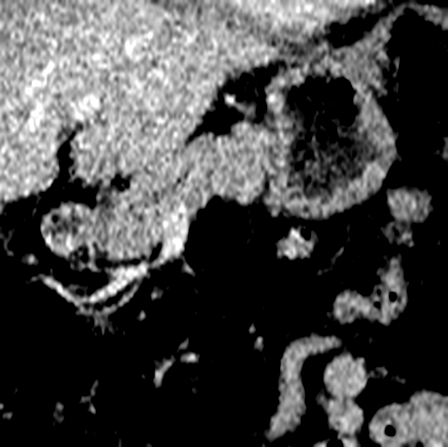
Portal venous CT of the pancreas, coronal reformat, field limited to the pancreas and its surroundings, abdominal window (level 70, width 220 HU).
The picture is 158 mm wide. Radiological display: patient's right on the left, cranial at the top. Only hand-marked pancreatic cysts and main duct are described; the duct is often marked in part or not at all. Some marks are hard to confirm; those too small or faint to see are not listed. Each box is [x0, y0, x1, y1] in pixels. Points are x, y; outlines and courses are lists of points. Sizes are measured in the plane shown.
No pancreatic cyst is seen on this plane. The main pancreatic duct meets this plane in two places, about 3 mm in caliber. The first duct segment runs through 155,200 173,186 190,166. Position of the second duct segment: (251, 161).